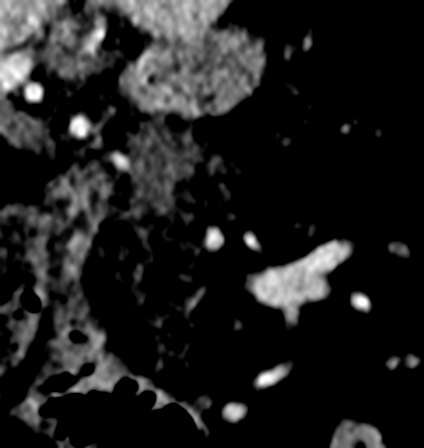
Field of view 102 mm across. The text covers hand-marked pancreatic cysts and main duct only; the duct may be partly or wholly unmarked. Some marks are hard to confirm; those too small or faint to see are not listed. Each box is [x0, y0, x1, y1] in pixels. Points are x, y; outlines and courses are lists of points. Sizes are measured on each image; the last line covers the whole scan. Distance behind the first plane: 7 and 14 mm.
Contrast-enhanced CT of the pancreas, series of 3 coronal images, anterior to posterior, soft-tissue window.
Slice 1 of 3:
A cystic lesion is seen in the pancreas; it measures about 16 x 9 mm here. Position of the cyst: [129, 124, 166, 189].
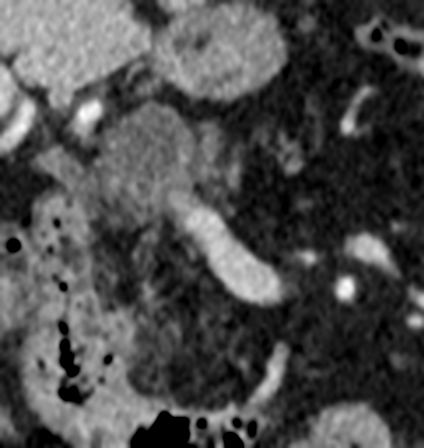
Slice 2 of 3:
A cystic lesion is seen in the pancreas; it measures about 20 x 15 mm here. Cyst: [122, 100, 183, 181].
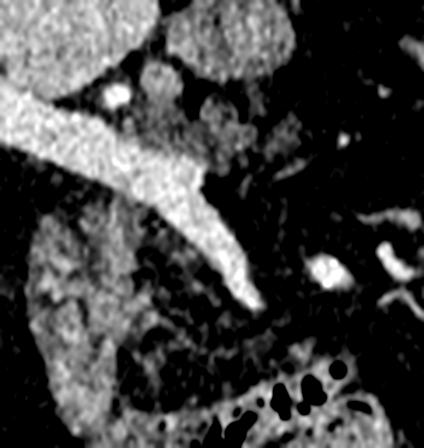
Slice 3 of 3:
Pancreatic cystic lesion, about 15 by 12 mm in this plane. Cyst at [127, 94, 187, 144].
Impression: Pancreatic cystic lesion, up to 29 mm.